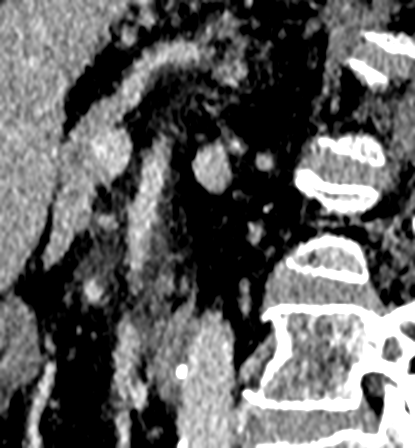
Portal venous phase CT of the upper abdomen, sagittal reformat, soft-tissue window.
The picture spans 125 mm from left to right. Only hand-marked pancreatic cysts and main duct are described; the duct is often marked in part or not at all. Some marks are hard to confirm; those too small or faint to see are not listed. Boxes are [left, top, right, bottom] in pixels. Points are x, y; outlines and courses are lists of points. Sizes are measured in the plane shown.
{"cysts": "No pancreatic cyst is seen on this plane.", "main duct": "The main pancreatic duct is cut across, about 3 mm in diameter.", "position": "Position of the main duct: (75, 156).", "impression": "Main duct up to about 3 mm wide where seen."}